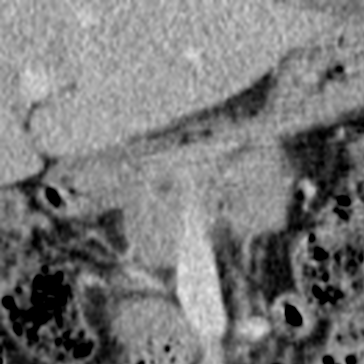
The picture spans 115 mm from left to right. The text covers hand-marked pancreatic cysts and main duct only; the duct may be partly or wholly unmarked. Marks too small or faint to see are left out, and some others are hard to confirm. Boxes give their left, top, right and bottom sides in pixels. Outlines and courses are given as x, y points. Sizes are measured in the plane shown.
Portal venous phase CT of the upper abdomen, coronal reformatted image, 3 mm thick, soft-tissue window.
Description: The main pancreatic duct meets this plane in two places, about 3 mm in diameter. Position of the first duct segment: (163, 187). The second duct segment runs through (232, 156) (247, 146).
Summary: Main duct up to about 3 mm wide where seen.